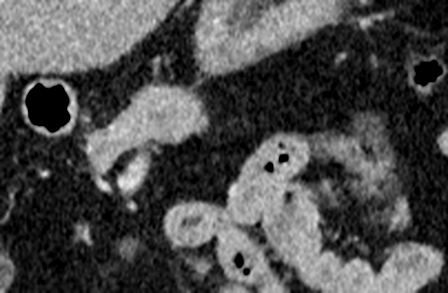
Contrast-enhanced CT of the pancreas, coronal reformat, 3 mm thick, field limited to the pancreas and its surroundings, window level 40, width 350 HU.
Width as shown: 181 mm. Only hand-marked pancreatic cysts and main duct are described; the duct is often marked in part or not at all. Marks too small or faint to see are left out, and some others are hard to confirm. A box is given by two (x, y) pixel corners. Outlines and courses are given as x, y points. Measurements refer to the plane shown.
{"cysts": "No pancreatic cyst is seen on this plane.", "main duct": "The main pancreatic duct is cut across, about 4 mm in caliber.", "position": "Main duct: (160, 116).", "impression": "Main pancreatic duct up to about 4 mm in this view."}